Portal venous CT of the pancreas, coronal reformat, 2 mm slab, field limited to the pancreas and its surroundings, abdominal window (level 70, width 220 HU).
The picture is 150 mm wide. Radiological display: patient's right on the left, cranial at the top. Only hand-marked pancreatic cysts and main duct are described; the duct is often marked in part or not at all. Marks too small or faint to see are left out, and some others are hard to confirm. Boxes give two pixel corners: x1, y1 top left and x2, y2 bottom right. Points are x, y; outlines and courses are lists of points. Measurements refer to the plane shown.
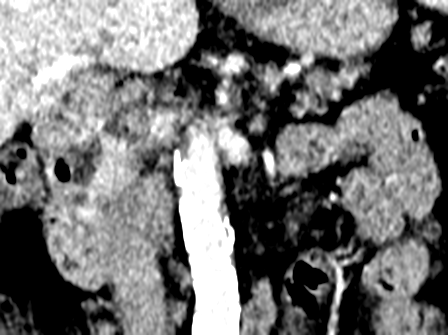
Description: Two pancreatic cysts are seen on this plane. They are listed from left to right on the picture. The first is about 4 mm. The second is about 8 by 5 mm. First cyst at (74, 150). Second cyst: x1=106 y1=123 x2=128 y2=136.
Impression: Two cystic lesions of the pancreas on this image.